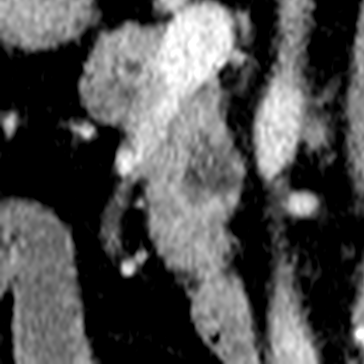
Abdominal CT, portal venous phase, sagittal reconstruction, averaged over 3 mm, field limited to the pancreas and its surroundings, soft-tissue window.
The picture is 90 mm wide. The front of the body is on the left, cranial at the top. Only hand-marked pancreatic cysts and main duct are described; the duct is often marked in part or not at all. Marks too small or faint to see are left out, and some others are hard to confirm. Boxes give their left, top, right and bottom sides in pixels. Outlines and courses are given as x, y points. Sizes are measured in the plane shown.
A cyst is seen in the pancreas; it measures about 18 x 14 mm here. Its attenuation is about 20 HU. The main pancreatic duct is cut across, about 3 mm in caliber. Cyst: left=183, top=131, right=238, bottom=204. Position of the main duct: (133, 67).